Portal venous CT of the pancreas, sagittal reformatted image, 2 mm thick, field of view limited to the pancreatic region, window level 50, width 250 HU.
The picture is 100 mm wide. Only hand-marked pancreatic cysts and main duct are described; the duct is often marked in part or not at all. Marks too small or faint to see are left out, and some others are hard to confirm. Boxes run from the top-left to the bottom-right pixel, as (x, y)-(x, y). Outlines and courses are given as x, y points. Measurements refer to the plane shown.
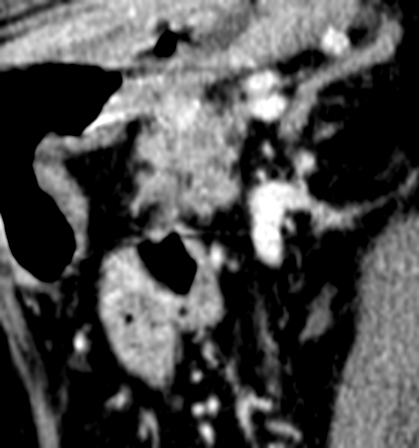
Description: This plane does not pass through a cyst. The main duct crosses this plane, about 3 mm in diameter. Main duct at (173, 169).
Impression: Main duct up to about 3 mm wide where seen.